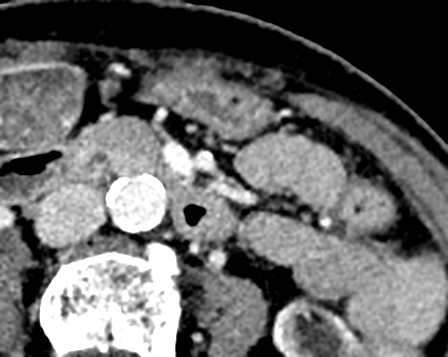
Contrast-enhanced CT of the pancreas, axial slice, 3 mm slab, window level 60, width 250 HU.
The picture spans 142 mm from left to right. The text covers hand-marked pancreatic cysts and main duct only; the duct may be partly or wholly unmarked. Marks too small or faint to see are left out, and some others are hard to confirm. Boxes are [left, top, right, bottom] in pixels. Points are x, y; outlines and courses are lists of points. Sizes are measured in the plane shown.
No pancreatic cyst is seen on this slice. The main duct crosses this plane, about 3 mm in diameter. Position of the main duct: (99, 157).